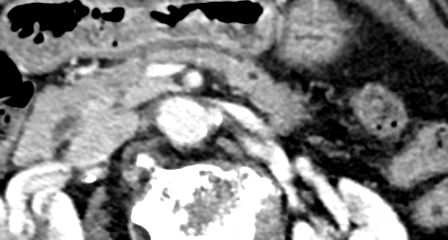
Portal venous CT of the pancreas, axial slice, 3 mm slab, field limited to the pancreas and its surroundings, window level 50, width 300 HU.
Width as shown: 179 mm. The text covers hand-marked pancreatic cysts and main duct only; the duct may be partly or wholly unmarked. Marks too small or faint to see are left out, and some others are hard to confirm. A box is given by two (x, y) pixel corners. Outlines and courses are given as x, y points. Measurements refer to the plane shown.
- Main duct: The main duct crosses this plane, about 3 mm wide.
- Position: Main duct: (252, 75).
- Impression: Main pancreatic duct up to about 3 mm in this view.